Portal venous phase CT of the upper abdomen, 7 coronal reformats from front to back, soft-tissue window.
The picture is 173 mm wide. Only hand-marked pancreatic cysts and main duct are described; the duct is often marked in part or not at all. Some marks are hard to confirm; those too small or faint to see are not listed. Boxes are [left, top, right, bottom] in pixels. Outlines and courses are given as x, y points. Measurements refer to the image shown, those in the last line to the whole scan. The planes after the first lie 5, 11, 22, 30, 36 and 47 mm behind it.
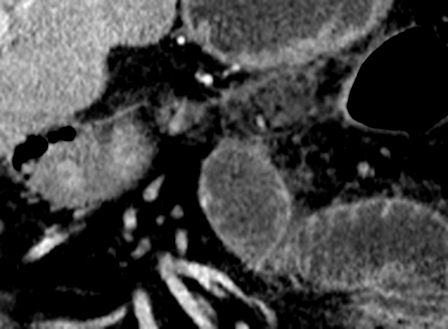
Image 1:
Pancreatic cyst, about 10 x 6 mm in this plane. Cyst: [183, 106, 206, 123].
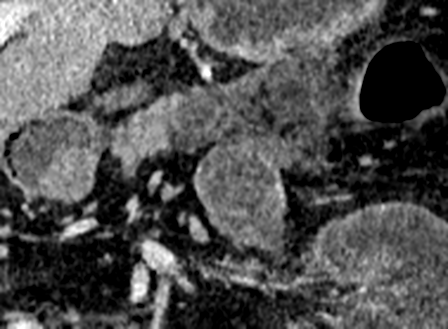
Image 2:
There is a pancreatic cyst, measuring about 22 x 16 mm on this plane. It measures about 15 HU. Position of the cyst: [174, 94, 214, 149].
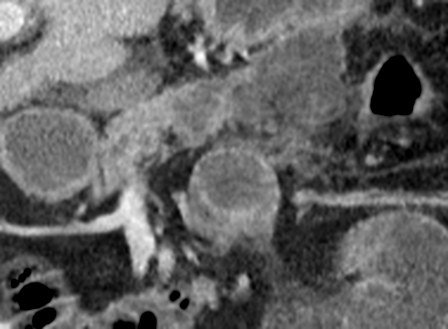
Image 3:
There is a pancreatic cyst, measuring about 1.6 x 1.4 cm on this plane. The main duct can be followed for about 11 mm on this plane, about 4 mm wide. Position of the cyst: [174, 94, 214, 129]. Course of the main duct: 115,152 125,139.
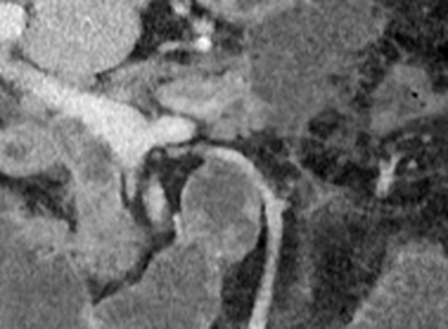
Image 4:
This plane does not pass through a cyst. The main duct is cut in two separate segments on this plane, 4 to 8 mm in caliber. Position of the first duct segment: (98, 157). Second duct segment: (237, 105).
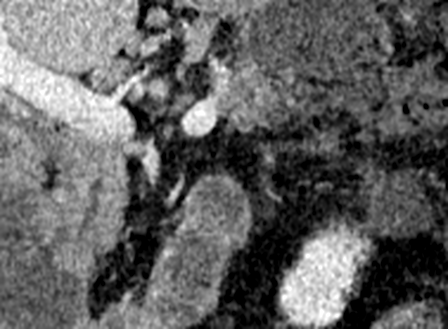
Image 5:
No pancreatic cyst is seen on this plane. The main pancreatic duct meets this plane in two places, about 4 mm in diameter. The first duct segment runs through 85,226 94,207 98,185. Second duct segment at (250, 94).
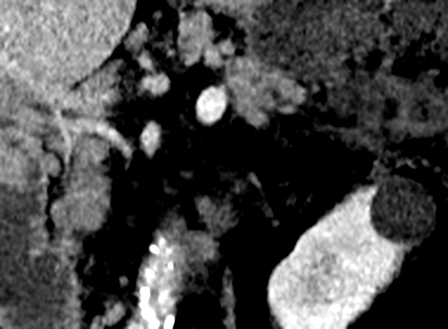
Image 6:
No pancreatic cyst is seen on this plane. The main duct crosses this plane, about 3 mm in caliber. Position of the main duct: (255, 79).
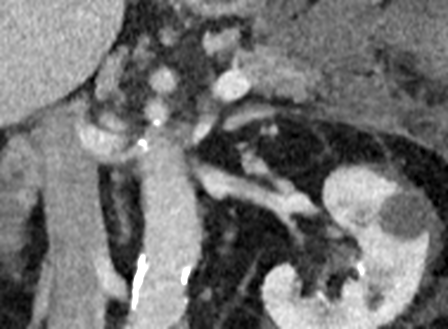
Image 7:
This plane does not pass through a cyst. The main duct crosses this plane, about 6 mm in caliber. Main duct at (342, 109).
IMPRESSION: One cyst in the pancreas, 25 mm. Main pancreatic duct up to about 8 mm.